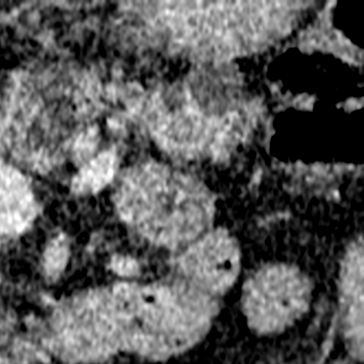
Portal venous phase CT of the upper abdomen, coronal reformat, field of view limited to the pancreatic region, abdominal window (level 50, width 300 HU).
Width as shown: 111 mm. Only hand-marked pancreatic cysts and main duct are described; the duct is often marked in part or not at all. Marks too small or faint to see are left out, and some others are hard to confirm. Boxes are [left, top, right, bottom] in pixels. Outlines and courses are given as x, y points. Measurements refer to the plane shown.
Three cystic areas are seen in the pancreas on this plane. They are listed from left to right on the picture. The first is about 26 x 18 mm. The second is about 9 mm. The third measures about 2.2 x 1.5 cm. The second and third belong to a single lesion that the plane cuts more than once. The second and third are under 3 mm apart and together measure about 31 x 17 mm. The first measures about 0 HU. The edge of the first area runs through 49,46 56,46 78,63 75,78 80,84 76,88 68,89 65,93 76,106 75,110 68,111 63,116 66,121 72,123 72,128 68,130 60,129 52,123 43,110 47,100 46,97 34,93 22,81 23,70 27,61. Outline of the second area: 166,87 181,90 184,103 180,111 170,113 163,111 160,108 159,92. Outline of the third area: 205,62 222,65 240,73 241,83 246,91 257,99 258,103 248,104 237,108 228,108 218,114 210,113 197,107 191,94 190,84 201,71.